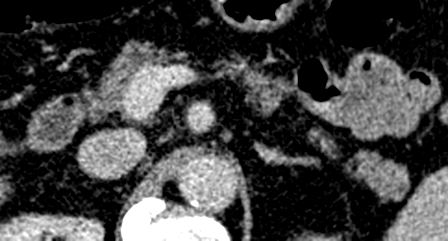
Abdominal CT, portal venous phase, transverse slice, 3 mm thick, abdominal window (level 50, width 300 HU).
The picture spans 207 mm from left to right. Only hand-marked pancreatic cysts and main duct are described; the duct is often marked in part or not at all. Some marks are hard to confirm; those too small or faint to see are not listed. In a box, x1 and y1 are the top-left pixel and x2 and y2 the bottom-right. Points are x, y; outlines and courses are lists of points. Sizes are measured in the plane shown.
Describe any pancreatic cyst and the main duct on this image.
There is a pancreatic cystic lesion, measuring about 9 by 4 mm on this slice. Cyst at x1=131 y1=45 x2=142 y2=62.